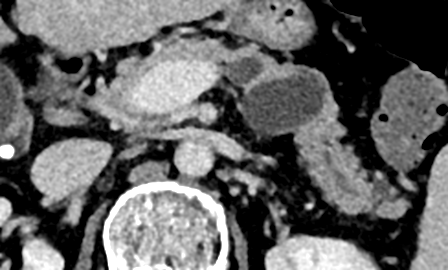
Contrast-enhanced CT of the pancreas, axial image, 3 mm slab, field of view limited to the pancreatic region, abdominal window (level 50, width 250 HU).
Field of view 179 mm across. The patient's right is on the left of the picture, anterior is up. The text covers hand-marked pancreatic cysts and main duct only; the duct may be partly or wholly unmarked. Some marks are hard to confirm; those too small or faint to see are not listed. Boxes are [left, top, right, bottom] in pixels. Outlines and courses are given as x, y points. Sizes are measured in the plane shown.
Description: This slice shows two cysts in the pancreas. They are listed from left to right on the picture. The first is about 14 x 9 mm. The second measures about 35 by 21 mm. The attenuation of the first is about 10 HU; the surrounding tissue measures about 65 HU. The second measures about 5 HU. The main duct can be followed for about 25 mm on this slice, about 4 mm in diameter. First cyst: [231, 56, 261, 83]. Second cyst at [242, 70, 325, 135]. The main duct runs through 326,143 330,165 339,178 354,192.
Impression: Two pancreatic cysts in this view. Main pancreatic duct up to about 4 mm in this view.